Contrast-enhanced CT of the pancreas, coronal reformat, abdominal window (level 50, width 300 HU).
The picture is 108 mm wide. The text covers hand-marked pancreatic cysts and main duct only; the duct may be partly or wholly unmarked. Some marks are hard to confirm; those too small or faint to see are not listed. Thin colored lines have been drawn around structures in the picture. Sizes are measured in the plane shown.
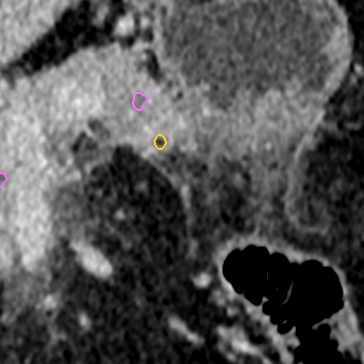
{"outlines": "The yellow outline marks a pancreatic cyst. The pink outline marks the main pancreatic duct.", "cysts": "There is a pancreatic cyst, measuring about 4 mm on this plane.", "measurements": "The distance from it to the main pancreatic duct is about 10 mm.", "main duct": "The main pancreatic duct meets this plane in two places, about 3 mm wide.", "impression": "Pancreatic cyst, up to 4 mm. Main pancreatic duct up to about 3 mm in this view."}